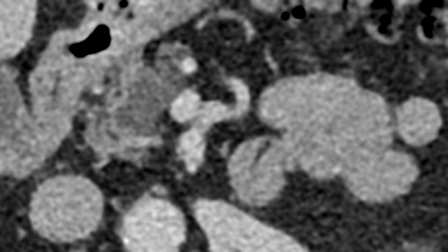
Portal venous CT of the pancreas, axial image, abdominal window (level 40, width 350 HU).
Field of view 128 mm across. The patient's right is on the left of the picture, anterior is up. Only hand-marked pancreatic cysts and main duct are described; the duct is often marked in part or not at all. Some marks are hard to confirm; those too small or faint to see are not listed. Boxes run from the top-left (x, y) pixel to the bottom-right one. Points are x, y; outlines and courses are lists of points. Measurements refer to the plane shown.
This slice shows a cystic lesion in the pancreas, about 23 x 14 mm. It measures about 10 HU. Outline of the cyst: 158,61 164,61 169,65 179,82 180,89 178,94 161,113 156,123 156,133 143,136 135,133 130,128 120,128 116,123 114,113 126,99 129,86 137,70 141,67 151,67.